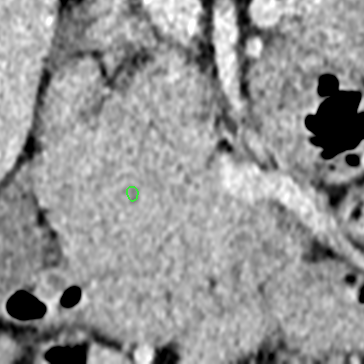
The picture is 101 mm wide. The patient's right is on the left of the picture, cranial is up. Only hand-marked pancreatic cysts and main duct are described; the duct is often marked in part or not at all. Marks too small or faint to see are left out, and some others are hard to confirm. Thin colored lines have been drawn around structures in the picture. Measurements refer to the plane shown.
Contrast-enhanced CT of the pancreas, coronal reformatted image, 2 mm thick, soft-tissue window.
Findings: The structure outlined in green is a cystic lesion of the pancreas. Pancreatic cystic lesion, about 4 mm in this plane.
IMPRESSION: Cystic lesion in the pancreas.